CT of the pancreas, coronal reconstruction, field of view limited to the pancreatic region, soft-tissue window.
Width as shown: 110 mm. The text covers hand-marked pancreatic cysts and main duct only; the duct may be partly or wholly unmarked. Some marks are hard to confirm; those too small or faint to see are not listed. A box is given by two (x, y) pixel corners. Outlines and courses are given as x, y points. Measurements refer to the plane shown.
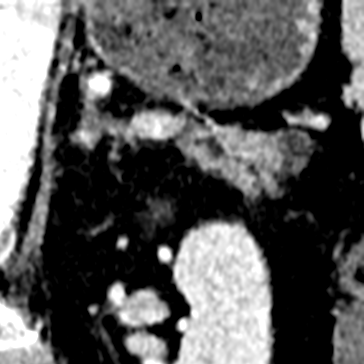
{"cysts": "Pancreatic cystic lesion, about 12 by 9 mm in this plane.", "measurements": "It measures about -5 HU.", "position": "Position of the cyst: (277, 131)-(306, 169).", "impression": "Pancreatic cystic lesion, up to 12 mm."}